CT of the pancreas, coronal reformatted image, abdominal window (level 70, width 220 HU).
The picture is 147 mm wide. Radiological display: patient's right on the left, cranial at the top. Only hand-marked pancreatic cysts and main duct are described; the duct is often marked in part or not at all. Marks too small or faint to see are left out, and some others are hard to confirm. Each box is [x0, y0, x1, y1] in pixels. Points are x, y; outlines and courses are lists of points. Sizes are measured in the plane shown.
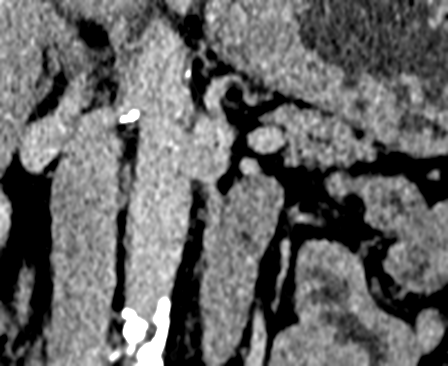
No pancreatic cyst is seen on this plane. The main pancreatic duct is cut across, about 3 mm in caliber. Main duct: (326, 141).